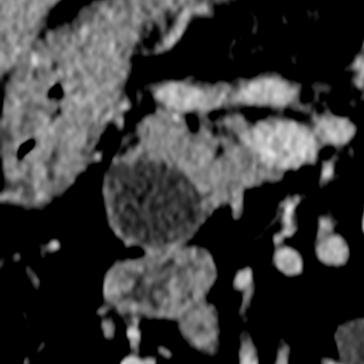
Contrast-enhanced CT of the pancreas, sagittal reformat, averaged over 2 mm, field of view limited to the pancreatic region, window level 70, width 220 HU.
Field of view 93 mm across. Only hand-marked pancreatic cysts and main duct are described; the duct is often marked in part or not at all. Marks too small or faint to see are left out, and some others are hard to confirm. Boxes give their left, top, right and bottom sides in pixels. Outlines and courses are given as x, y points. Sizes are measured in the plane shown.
Findings: This plane shows a cystic lesion in the pancreas, about 27 by 22 mm. It measures about 0 HU. Position of the cyst: left=108, top=161, right=203, bottom=246.
Impression: Pancreatic cystic lesion.